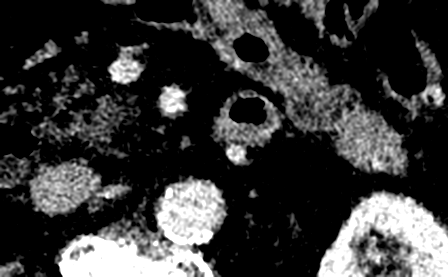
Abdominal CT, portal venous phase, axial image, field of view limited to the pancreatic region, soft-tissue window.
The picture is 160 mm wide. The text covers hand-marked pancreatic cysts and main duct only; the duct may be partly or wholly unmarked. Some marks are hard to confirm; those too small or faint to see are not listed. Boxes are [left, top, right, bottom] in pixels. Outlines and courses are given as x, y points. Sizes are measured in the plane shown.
- Cysts: There is a pancreatic cyst, measuring about 2.3 x 1.4 cm on this slice.
- Position: Cyst at [84, 93, 140, 141].
- Impression: Pancreatic cyst.